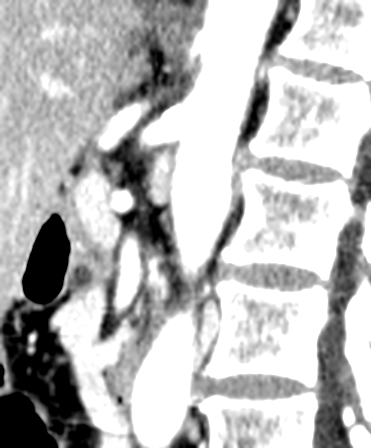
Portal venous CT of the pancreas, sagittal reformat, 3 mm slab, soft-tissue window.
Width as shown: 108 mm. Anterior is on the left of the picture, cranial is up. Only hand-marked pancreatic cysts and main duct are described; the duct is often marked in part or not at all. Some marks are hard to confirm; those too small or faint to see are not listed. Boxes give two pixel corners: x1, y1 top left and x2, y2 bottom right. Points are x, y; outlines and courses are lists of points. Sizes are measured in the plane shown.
Findings: Pancreatic cystic lesion, about 6 mm in this plane. Cyst at x1=73 y1=264 x2=91 y2=283.
IMPRESSION: Cystic lesion in the pancreas.